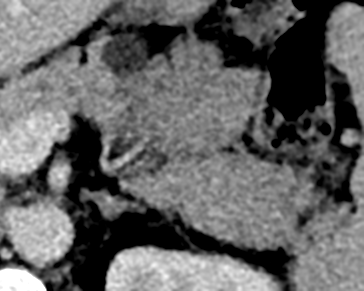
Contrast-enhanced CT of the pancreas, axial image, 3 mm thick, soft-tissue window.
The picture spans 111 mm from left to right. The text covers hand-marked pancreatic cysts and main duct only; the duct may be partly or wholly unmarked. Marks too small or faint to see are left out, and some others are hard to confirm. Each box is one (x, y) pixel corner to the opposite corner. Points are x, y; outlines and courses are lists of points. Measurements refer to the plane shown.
Findings: Pancreatic cyst, about 15 x 12 mm in this plane. Its attenuation is about 5 HU. The main pancreatic duct is cut across, about 2 mm in diameter. Position of the cyst: (102, 30) to (148, 76). Main duct: (42, 86).
Impression: Pancreatic cyst. Main pancreatic duct up to about 2 mm in this view.